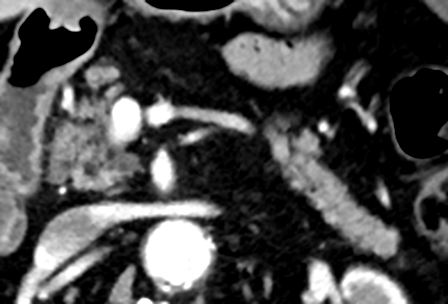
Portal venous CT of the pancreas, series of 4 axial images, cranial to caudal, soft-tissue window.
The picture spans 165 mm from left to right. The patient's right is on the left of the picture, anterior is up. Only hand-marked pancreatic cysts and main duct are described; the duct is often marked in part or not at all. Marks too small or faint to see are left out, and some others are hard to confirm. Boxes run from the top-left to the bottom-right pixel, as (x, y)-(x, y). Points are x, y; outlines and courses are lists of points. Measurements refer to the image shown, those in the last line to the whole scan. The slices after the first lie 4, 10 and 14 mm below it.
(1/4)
There is a pancreatic cyst, measuring about 9 x 6 mm on this slice. The edge of the cyst runs through (119, 153) (122, 153) (134, 160) (134, 164) (130, 169) (124, 171) (114, 167) (113, 156).
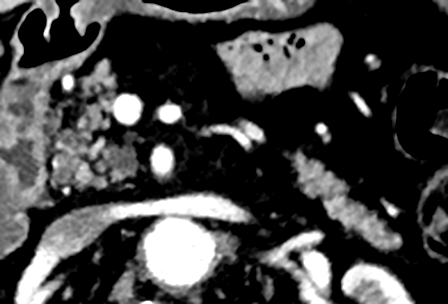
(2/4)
A cyst is seen in the pancreas; it measures about 11 x 9 mm here. Outline of the cyst: (115, 148) (132, 149) (134, 153) (134, 164) (125, 169) (119, 169) (112, 166) (109, 163) (108, 152).
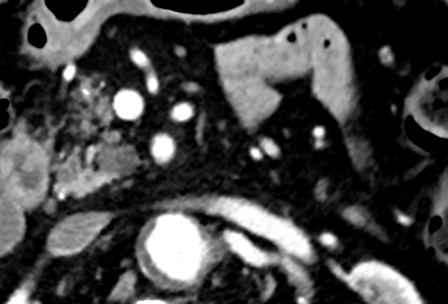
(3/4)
Pancreatic cyst, about 14 by 10 mm in this plane. It measures about 25 HU. Outline of the cyst: (121, 147) (130, 148) (136, 157) (135, 166) (131, 172) (121, 173) (111, 171) (101, 164) (101, 155) (105, 150).
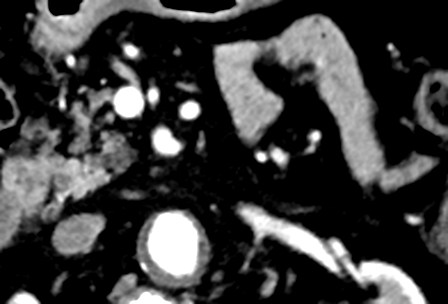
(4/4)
Pancreatic cyst, about 10 by 7 mm in this plane. Outline of the cyst: (120, 150) (129, 161) (127, 166) (123, 168) (115, 168) (105, 163) (105, 158) (112, 157) (117, 151).
Summary: One cyst in the pancreas, 21 mm.